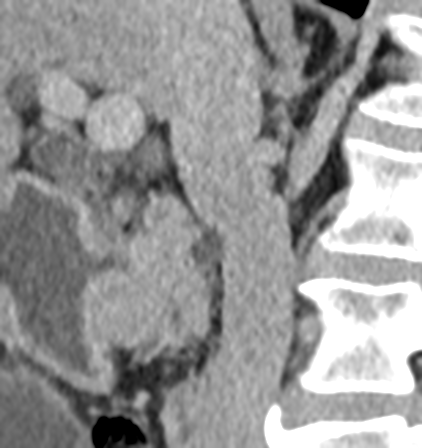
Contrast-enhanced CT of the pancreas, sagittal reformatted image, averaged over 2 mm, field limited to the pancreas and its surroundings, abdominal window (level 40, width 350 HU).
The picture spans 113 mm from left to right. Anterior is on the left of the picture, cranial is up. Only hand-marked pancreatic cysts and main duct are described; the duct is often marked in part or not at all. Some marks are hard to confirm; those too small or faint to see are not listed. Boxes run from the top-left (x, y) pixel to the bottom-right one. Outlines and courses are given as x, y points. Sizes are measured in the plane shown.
This plane shows a cyst in the pancreas, about 9 x 8 mm. It measures about 15 HU. Cyst at (192, 242) to (222, 268).